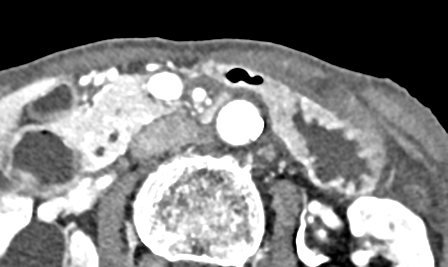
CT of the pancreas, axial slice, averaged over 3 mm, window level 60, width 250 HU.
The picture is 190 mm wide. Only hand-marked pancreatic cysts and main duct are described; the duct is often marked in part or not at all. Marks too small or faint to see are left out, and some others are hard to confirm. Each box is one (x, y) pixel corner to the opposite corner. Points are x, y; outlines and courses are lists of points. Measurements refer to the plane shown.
- Main duct: The main pancreatic duct is cut across, about 4 mm in caliber.
- Position: Main duct at (113, 137).
- Impression: Main duct up to about 4 mm wide where seen.